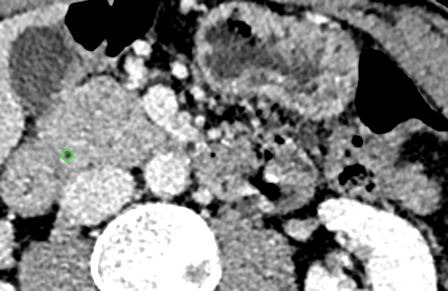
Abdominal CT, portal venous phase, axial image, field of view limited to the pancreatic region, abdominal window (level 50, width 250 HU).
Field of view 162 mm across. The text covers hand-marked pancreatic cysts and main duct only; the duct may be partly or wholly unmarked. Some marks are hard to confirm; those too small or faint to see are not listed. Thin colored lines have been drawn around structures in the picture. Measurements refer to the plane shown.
FINDINGS: The structure outlined in green is a cystic lesion of the pancreas. Pancreatic cystic lesion, about 4 mm in this plane.
Summary: Cystic lesion in the pancreas.